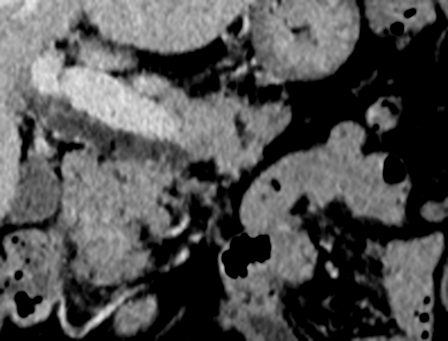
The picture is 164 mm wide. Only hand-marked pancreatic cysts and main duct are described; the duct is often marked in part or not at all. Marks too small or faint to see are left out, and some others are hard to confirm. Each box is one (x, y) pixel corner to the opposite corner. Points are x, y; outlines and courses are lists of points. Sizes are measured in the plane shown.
Abdominal CT after intravenous contrast, coronal reformat, averaged over 2 mm, field limited to the pancreas and its surroundings, soft-tissue window.
FINDINGS: Pancreatic cystic lesion, about 31 by 10 mm in this plane. It measures about 20 HU, against about 75 HU in the tissue around it. Position of the cyst: (102, 131) to (184, 163).
Conclusion: 31 mm cystic lesion in the pancreas.